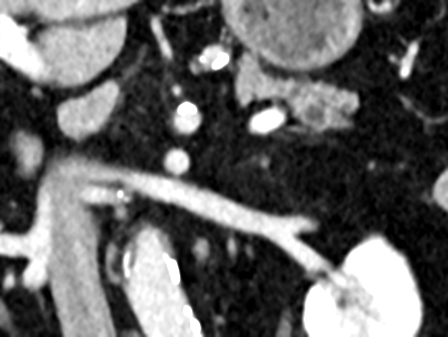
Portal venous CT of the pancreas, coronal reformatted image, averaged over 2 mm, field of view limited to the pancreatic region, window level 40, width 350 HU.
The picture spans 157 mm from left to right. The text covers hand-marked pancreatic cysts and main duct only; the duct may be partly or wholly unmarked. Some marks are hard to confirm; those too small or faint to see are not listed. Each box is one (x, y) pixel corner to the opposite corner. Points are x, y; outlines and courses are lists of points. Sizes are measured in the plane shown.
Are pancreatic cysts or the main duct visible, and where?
This plane shows a cystic lesion in the pancreas, about 8 by 7 mm. It measures about 10 HU. Outline of the cyst: 321,102 323,106 322,120 320,123 311,122 307,118 305,111 310,106 319,105.